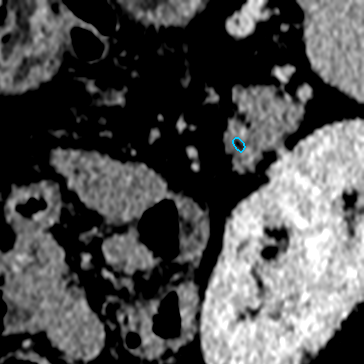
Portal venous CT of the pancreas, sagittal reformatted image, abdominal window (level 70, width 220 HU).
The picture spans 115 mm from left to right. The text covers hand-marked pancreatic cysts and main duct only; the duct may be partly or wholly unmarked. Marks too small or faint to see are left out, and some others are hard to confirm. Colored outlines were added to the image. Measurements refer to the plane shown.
- Outlines: The structure outlined in blue is a cystic lesion of the pancreas.
- Cysts: There is a pancreatic cystic lesion, measuring about 4 mm on this plane.
- Impression: Cystic lesion in the pancreas.